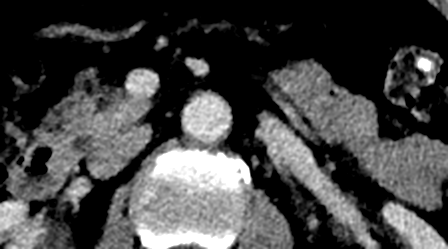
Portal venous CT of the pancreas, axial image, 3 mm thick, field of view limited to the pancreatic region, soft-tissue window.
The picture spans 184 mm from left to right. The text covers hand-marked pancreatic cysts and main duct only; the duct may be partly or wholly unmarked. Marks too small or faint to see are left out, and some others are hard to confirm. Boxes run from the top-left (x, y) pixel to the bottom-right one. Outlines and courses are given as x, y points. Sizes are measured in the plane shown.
FINDINGS: This slice does not pass through a cyst. The main pancreatic duct is cut across, about 5 mm in diameter. Main duct: (80, 141).
Impression: Main duct up to about 5 mm wide where seen.